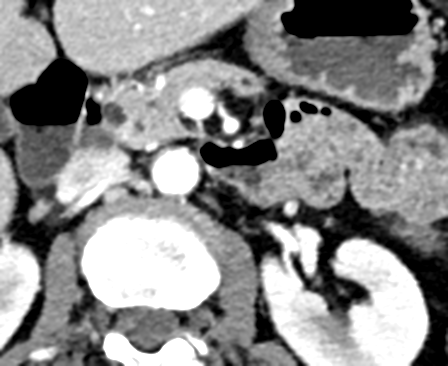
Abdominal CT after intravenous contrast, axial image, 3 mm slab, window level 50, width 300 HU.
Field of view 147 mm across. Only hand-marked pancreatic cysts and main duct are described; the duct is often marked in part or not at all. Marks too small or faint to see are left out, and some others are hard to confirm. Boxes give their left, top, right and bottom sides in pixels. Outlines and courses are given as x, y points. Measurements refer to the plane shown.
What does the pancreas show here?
No pancreatic cyst is seen on this slice. The main duct is cut in two separate segments on this slice, about 3 mm in diameter. First duct segment at (138, 125). Second duct segment at (151, 104).